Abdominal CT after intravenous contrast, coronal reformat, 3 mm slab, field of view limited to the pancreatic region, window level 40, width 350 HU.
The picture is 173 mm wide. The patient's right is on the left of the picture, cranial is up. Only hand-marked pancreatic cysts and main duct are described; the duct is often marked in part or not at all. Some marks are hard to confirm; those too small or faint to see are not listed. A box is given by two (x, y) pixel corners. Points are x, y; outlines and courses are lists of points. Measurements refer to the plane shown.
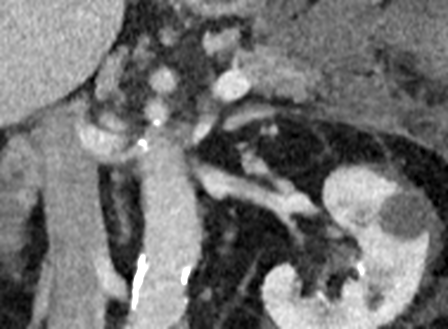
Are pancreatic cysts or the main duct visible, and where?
This plane does not pass through a cyst. The main pancreatic duct is cut across, about 6 mm wide. Main duct: (342, 109).